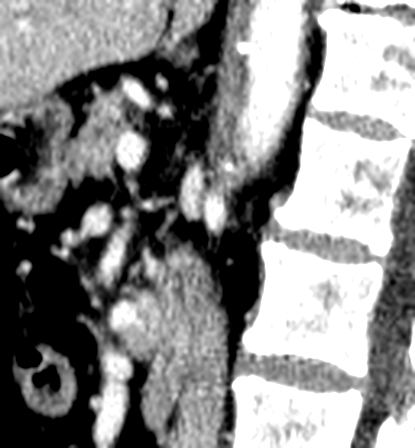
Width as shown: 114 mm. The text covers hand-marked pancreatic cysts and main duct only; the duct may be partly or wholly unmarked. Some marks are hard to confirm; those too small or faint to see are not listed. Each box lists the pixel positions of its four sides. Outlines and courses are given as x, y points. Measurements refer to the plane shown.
CT of the pancreas, sagittal reconstruction, averaged over 3 mm, field limited to the pancreas and its surroundings, window level 70, width 220 HU.
- Cysts: No pancreatic cyst is seen on this plane.
- Main duct: The main duct crosses this plane, about 3 mm in caliber.
- Position: Main duct: (98, 131).
- Impression: Main pancreatic duct up to about 3 mm in this view.